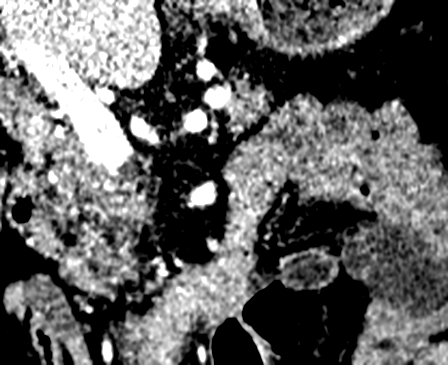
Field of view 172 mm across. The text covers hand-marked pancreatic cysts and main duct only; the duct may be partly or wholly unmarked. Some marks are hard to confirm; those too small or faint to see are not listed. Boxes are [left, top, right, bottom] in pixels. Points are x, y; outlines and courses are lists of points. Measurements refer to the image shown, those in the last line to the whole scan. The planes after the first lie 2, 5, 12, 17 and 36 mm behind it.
Contrast-enhanced CT of the pancreas, series of 6 coronal images, anterior to posterior, soft-tissue window.
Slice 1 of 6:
There are two pancreatic cysts in view. They are listed from left to right on the picture. The first measures about 11 by 6 mm. The second is about 12 by 9 mm. Position of the first cyst: [97, 220, 123, 234]. Second cyst at [119, 157, 145, 183].
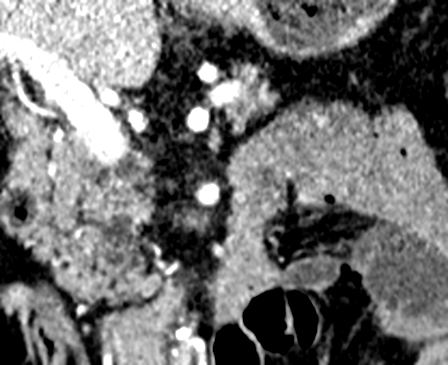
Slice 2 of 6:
There are three pancreatic cysts in view. They are listed from left to right on the picture. The first measures about 8 by 6 mm. The second is about 13 x 8 mm. The third is about 10 by 9 mm. Position of the first cyst: [87, 169, 107, 184]. Position of the second cyst: [98, 216, 129, 237]. Third cyst at [115, 155, 140, 177].
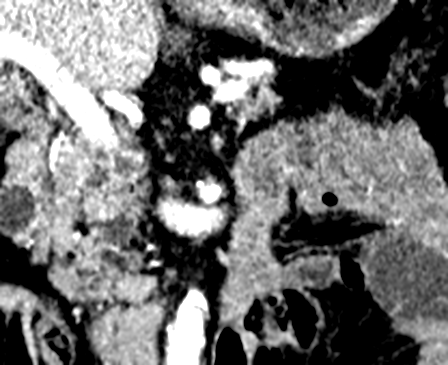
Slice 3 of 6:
There are three pancreatic cysts in view. They are listed from left to right, the upper first where one lies above another. The first measures about 9 by 6 mm. The second measures about 8 by 6 mm. The third measures about 11 by 8 mm. The attenuation of the third is about 20 HU; the surrounding tissue measures about 75 HU. First cyst at [86, 168, 107, 188]. Second cyst at [115, 157, 129, 173]. Third cyst: [103, 218, 129, 236].
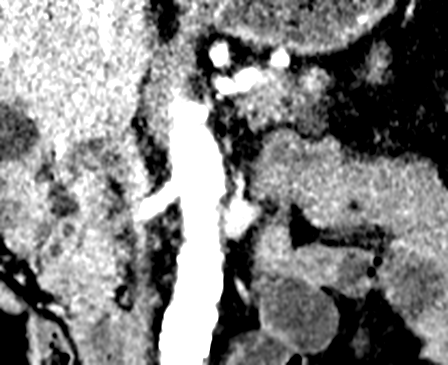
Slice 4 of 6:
Two pancreatic cysts are seen on this plane. They are listed from left to right on the picture. The first measures about 10 by 7 mm. The second measures about 1.5 x 1.2 cm. The second measures about 10 HU. First cyst: [51, 198, 76, 216]. Second cyst at [291, 105, 328, 132].
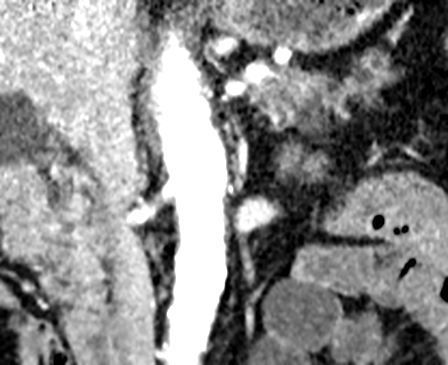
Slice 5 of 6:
There are two pancreatic cysts in view. They are listed from left to right on the picture. The first measures about 4 mm. The second is about 19 by 13 mm. The attenuation of the second is about 5 HU. First cyst at (59, 202). Second cyst: [296, 95, 330, 142].
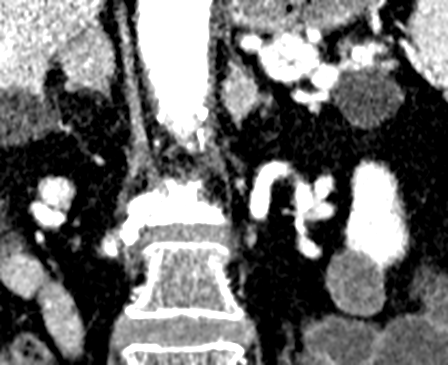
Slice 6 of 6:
There is a pancreatic cyst, measuring about 25 x 22 mm on this plane. It measures about 0 HU. Position of the cyst: [337, 68, 401, 125].
Conclusion: Largest pancreatic cyst up to 31 mm.